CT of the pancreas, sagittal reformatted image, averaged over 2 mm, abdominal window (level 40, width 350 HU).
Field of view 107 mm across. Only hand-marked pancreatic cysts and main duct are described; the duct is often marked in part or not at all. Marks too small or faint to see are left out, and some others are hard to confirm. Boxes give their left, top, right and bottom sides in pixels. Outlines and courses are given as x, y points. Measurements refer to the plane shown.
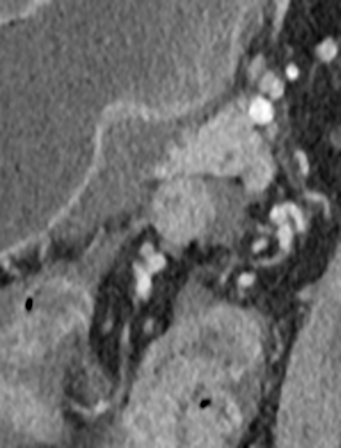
- Cysts: No pancreatic cyst is seen on this plane.
- Main duct: The main duct crosses this plane, about 3 mm in caliber.
- Position: Main duct at (228, 156).
- Impression: Main duct up to about 3 mm wide where seen.